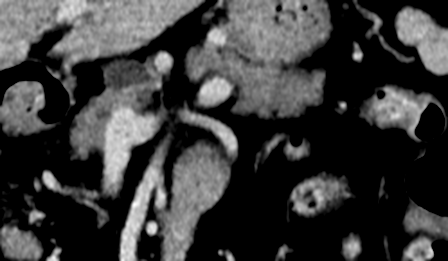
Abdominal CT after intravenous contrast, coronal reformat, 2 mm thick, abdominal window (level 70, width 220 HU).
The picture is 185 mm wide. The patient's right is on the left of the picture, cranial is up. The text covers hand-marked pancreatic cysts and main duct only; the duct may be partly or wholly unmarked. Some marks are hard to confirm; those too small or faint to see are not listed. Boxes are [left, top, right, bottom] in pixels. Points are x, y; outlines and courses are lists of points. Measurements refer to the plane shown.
- Cysts: There is a pancreatic cystic lesion, measuring about 18 x 15 mm on this plane.
- Measurements: Its attenuation is about 15 HU.
- Position: Cyst at [103, 56, 144, 90].
- Impression: 18 mm cystic lesion in the pancreas.